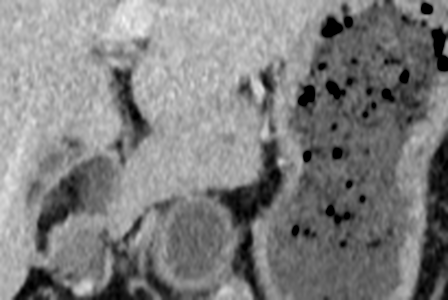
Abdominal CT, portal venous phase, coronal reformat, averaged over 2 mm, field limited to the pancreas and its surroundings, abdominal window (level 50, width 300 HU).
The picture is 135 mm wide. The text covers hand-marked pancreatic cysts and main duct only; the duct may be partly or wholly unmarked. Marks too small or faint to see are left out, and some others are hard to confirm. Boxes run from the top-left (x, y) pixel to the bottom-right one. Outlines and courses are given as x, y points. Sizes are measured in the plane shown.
- Cysts: This plane does not pass through a cyst.
- Main duct: The main duct crosses this plane, about 2 mm in caliber.
- Position: Main duct: (229, 139).
- Impression: Main duct up to about 2 mm wide where seen.